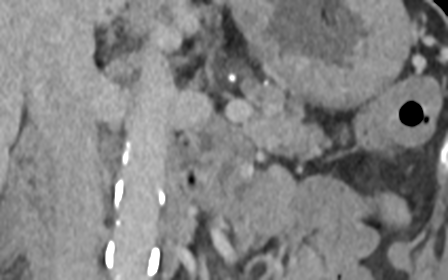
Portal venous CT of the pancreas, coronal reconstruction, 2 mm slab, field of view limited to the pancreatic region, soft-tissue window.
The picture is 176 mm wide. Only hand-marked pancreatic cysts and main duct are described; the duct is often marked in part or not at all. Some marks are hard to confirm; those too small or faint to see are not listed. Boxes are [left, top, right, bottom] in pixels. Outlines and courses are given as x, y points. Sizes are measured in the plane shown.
A cyst is seen in the pancreas; it measures about 14 x 8 mm here. Outline of the cyst: 231,59 235,59 243,63 247,67 246,69 239,74 232,73 224,78 220,78 214,72 214,69 217,67 216,61 228,61.